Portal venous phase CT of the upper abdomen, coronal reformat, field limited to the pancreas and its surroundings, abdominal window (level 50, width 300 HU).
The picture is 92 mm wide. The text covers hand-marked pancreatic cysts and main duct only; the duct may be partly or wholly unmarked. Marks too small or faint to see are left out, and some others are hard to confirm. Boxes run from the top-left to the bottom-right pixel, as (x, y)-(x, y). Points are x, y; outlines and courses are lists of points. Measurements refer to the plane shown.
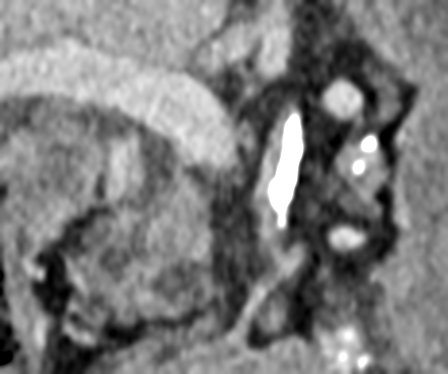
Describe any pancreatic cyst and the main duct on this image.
There is a pancreatic cystic lesion, measuring about 11 by 6 mm on this plane. The edge of the cyst runs through (314, 165) (325, 172) (335, 172) (342, 176) (352, 187) (355, 196) (346, 203) (323, 198) (311, 172) (311, 167).